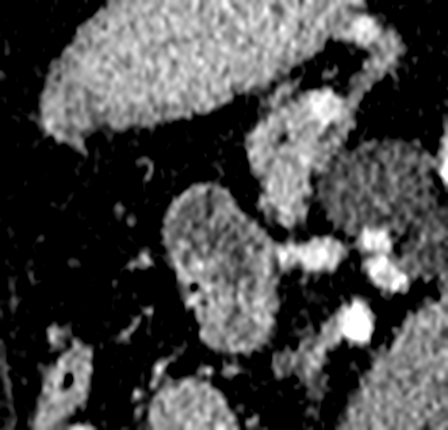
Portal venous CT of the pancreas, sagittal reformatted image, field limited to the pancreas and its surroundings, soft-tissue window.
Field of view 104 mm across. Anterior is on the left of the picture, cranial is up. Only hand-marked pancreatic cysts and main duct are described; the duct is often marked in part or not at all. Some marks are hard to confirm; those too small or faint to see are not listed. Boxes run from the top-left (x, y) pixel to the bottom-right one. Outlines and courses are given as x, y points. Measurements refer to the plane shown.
There is a pancreatic cystic lesion, measuring about 6 x 2 mm on this plane. Cyst: (273, 125) to (287, 150).